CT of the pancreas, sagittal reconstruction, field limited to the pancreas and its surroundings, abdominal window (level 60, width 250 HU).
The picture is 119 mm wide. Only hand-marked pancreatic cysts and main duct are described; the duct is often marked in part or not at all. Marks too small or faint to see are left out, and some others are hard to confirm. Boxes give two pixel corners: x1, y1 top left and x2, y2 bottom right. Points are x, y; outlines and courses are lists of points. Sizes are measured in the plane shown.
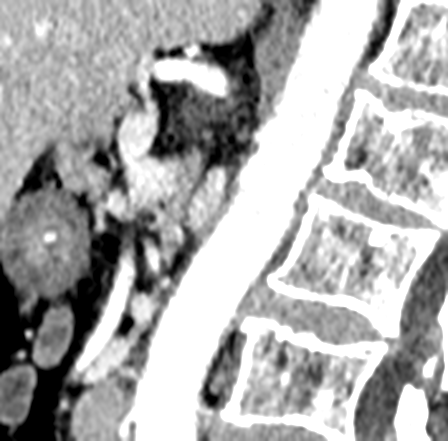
This plane does not pass through a cyst. The main duct crosses this plane, about 3 mm wide. Position of the main duct: (81, 145).